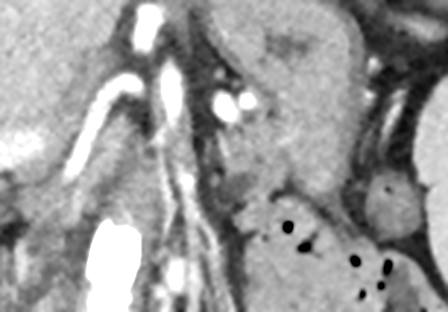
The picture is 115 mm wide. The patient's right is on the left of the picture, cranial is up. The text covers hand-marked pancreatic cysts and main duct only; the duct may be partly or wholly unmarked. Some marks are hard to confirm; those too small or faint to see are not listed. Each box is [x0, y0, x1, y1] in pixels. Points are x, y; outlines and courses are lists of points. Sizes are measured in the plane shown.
CT of the pancreas, coronal reformat, averaged over 2 mm, field limited to the pancreas and its surroundings, abdominal window (level 40, width 350 HU).
On this image: A cyst is seen in the pancreas; it measures about 9 by 5 mm here. It lies about 4 mm from the main duct. The main pancreatic duct is cut across, about 2 mm wide. Cyst: [223, 175, 253, 201]. Main duct: (258, 159).
Conclusion: Pancreatic cyst. Main duct up to about 2 mm wide where seen.